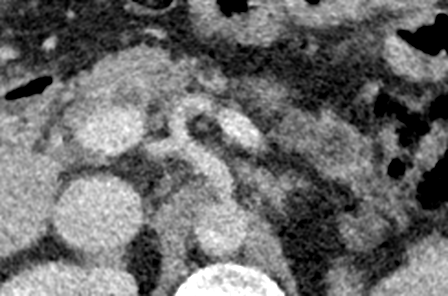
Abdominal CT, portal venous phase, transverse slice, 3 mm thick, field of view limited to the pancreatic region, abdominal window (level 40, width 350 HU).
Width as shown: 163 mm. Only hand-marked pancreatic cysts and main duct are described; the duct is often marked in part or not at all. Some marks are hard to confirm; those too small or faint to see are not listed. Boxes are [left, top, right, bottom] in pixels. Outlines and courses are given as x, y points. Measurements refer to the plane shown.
- Cysts: This slice shows four cystic areas. From left to right on the picture: The first measures about 11 x 9 mm. The second measures about 13 by 11 mm. The third measures about 4 mm. The fourth is about 4 mm. The first and second are parts of one lesion that join on other planes. The third and fourth are parts of one lesion that join on other planes.
- Position: Outline of the first area: 293,117 307,123 307,132 305,137 301,139 295,146 292,146 288,140 281,138 281,133 284,127 292,122. Outline of the second area: 330,128 338,129 348,141 349,155 348,157 340,161 332,161 320,151 321,140 327,130. Third area: (361, 228). Fourth area: (373, 239).
- Impression: Two pancreatic cysts in this view.